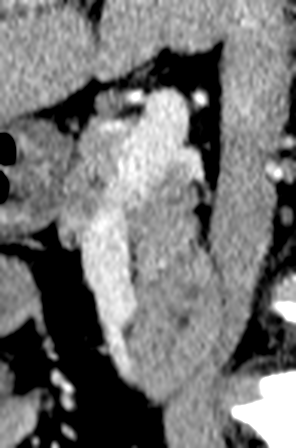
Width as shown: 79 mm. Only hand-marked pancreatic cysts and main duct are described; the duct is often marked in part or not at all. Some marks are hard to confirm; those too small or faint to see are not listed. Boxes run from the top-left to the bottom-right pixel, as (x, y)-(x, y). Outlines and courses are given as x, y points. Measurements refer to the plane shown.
CT of the pancreas, sagittal reformat, 2 mm thick, abdominal window (level 70, width 220 HU).
Findings: No pancreatic cyst is seen on this plane. The main pancreatic duct is cut across, about 3 mm in caliber. Main duct at (94, 179).
Conclusion: Main pancreatic duct up to about 3 mm in this view.